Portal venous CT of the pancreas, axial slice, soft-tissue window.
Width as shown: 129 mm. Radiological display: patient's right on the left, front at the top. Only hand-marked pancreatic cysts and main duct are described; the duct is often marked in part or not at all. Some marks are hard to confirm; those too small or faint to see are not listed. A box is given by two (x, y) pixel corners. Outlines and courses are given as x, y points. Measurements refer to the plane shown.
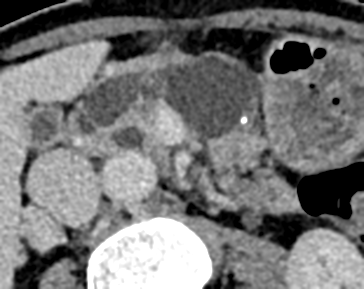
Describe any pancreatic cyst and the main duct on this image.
One pancreatic cystic lesion appears as two separate parts on this slice. From left to right on the picture: The first measures about 10 x 8 mm. The second is about 62 x 30 mm. The first measures about 10 HU. The attenuation of the second is about 10 HU. Outline of the first part: (127, 127) (136, 129) (140, 134) (141, 139) (139, 146) (121, 147) (115, 143) (113, 135). The edge of the second part runs through (202, 56) (225, 59) (237, 65) (248, 78) (249, 100) (245, 112) (222, 137) (201, 137) (167, 103) (165, 95) (158, 99) (137, 96) (130, 107) (109, 124) (103, 125) (89, 119) (92, 132) (79, 126) (85, 116) (85, 97) (100, 84) (127, 72) (149, 72) (170, 65) (188, 64).